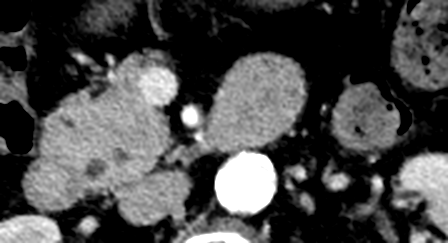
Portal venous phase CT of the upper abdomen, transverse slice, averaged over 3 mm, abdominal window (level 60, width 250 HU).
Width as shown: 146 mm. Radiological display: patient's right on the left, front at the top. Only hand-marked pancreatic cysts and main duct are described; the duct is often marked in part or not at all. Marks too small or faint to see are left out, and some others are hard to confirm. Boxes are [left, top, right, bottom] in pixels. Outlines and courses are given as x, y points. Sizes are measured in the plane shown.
Findings: The main pancreatic duct is cut across, about 4 mm in diameter. Position of the main duct: (118, 154).
Impression: Main duct up to about 4 mm wide where seen.